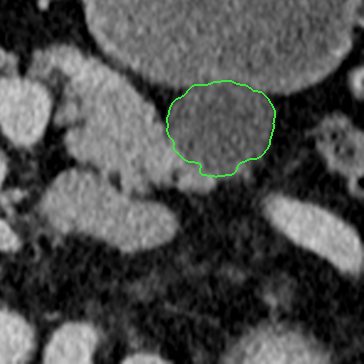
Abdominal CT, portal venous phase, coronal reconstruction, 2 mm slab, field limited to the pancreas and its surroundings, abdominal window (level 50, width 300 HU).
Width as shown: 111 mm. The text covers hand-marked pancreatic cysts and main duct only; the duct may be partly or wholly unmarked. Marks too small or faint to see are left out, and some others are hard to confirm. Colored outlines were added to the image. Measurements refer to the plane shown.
The structure outlined in green is a cystic lesion of the pancreas. There is a pancreatic cystic lesion, measuring about 33 by 28 mm on this plane. Its attenuation is about 5 HU.